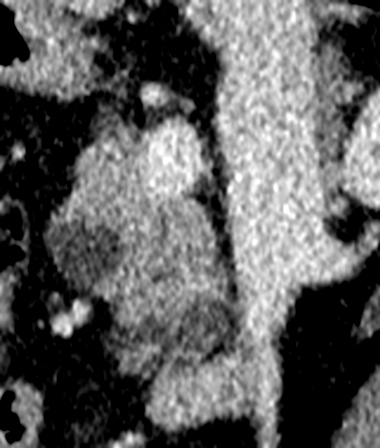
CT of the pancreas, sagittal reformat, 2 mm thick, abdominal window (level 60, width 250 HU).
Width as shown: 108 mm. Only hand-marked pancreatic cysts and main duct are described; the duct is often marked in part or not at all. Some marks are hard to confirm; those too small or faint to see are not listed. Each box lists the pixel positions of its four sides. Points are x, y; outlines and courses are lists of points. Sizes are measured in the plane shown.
FINDINGS: Four cystic areas are seen in the pancreas on this plane. They are listed from left to right on the picture. The first is about 2.2 x 1.9 cm. The second measures about 3 mm. The third is about 7 x 3 mm. The fourth measures about 35 by 13 mm. The third and fourth are parts of one lesion that join on other planes. The attenuation of the first is about 5 HU. The attenuation of the fourth is about 15 HU; the surrounding tissue measures about 50 HU. Outline of the first area: (81, 211) (85, 221) (90, 227) (96, 228) (104, 226) (117, 234) (124, 248) (116, 272) (104, 275) (91, 283) (80, 283) (70, 277) (61, 268) (59, 264) (59, 254) (48, 241) (48, 238) (58, 230) (60, 224) (71, 222). Second area: (112, 123). Third area at left=150, top=269, right=171, bottom=282. Outline of the fourth area: (193, 307) (202, 311) (222, 314) (232, 329) (227, 340) (202, 351) (175, 344) (164, 344) (161, 341) (147, 340) (122, 349) (111, 344) (121, 329) (126, 329) (131, 336) (135, 335) (142, 322) (148, 317) (164, 320) (167, 326) (163, 337) (169, 338) (180, 328) (190, 326) (189, 312).
Impression: Three cystic lesions of the pancreas on this image.